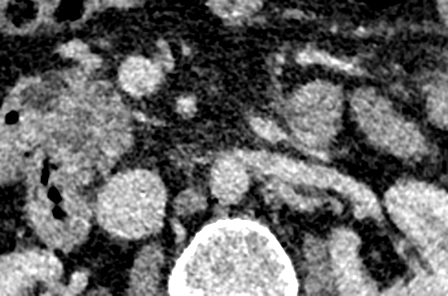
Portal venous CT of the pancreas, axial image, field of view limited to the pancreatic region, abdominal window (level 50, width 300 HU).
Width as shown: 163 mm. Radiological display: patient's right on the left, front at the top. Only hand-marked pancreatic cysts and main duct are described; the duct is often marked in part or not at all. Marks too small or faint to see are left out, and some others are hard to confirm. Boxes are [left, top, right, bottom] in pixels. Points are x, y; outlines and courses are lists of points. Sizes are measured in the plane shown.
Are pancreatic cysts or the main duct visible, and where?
Two pancreatic cysts are seen on this slice. From left to right on the picture: The first is about 18 by 11 mm. The second is about 16 x 11 mm. The first measures about 5 HU. The edge of the first cyst runs through 52,74 61,75 65,79 66,83 66,86 62,91 58,107 48,112 42,112 27,103 21,102 21,90 27,86 39,86 44,81 48,80. The edge of the second cyst runs through 77,109 89,111 95,120 95,123 89,123 85,127 85,131 90,134 90,138 84,144 83,149 79,152 73,152 66,144 61,144 56,135 58,133 65,134 72,139 79,133 80,129 74,121.